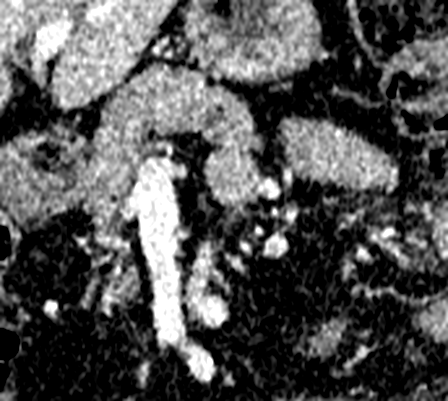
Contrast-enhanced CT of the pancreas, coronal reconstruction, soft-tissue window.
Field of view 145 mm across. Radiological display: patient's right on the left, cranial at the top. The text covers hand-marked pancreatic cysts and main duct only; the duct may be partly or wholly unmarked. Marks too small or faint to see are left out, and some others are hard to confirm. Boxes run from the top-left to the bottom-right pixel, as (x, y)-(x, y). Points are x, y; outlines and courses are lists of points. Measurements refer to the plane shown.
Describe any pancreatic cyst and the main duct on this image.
This plane shows a cyst in the pancreas, about 8 by 4 mm. Cyst at (206, 107)-(223, 126).